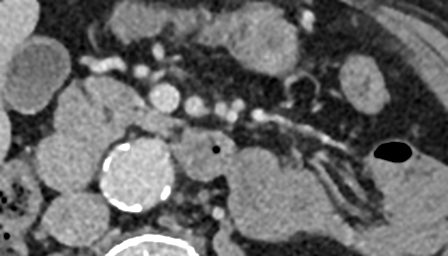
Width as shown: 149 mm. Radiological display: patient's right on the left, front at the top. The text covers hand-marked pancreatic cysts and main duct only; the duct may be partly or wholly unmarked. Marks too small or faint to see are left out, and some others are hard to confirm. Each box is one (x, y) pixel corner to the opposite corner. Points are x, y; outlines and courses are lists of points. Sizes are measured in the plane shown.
Portal venous CT of the pancreas, axial image, window level 40, width 350 HU.
FINDINGS: A cystic lesion is seen in the pancreas; it measures about 6 by 3 mm here. Cyst at (103, 106) to (112, 122).
IMPRESSION: 6 mm cystic lesion in the pancreas.